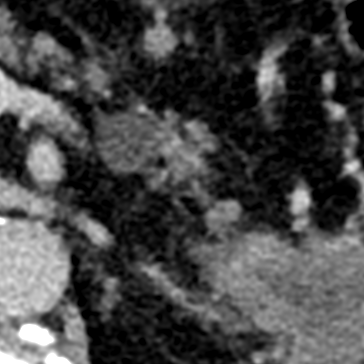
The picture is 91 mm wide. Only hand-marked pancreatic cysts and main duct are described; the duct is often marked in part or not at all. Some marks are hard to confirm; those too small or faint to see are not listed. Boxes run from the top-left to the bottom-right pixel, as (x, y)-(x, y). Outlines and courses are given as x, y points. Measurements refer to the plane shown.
Abdominal CT, portal venous phase, axial slice, 3 mm thick, soft-tissue window.
FINDINGS: A cystic lesion is seen in the pancreas; it measures about 16 by 15 mm here. It measures about 5 HU. Cyst at (97, 113)-(158, 172).
IMPRESSION: Pancreatic cystic lesion.